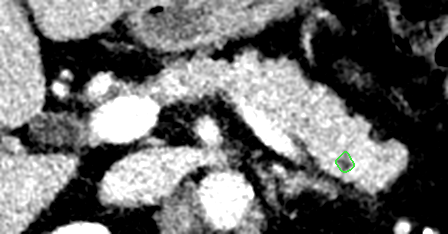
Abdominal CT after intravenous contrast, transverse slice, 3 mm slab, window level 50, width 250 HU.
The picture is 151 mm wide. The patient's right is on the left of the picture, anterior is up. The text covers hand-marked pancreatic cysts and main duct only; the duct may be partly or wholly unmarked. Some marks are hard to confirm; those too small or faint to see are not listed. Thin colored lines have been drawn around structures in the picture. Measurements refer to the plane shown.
The green outline marks a pancreatic cyst. Pancreatic cystic lesion, about 6 mm in this plane.